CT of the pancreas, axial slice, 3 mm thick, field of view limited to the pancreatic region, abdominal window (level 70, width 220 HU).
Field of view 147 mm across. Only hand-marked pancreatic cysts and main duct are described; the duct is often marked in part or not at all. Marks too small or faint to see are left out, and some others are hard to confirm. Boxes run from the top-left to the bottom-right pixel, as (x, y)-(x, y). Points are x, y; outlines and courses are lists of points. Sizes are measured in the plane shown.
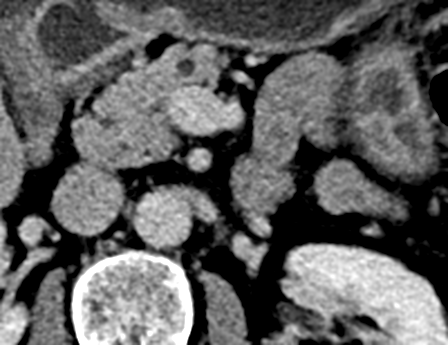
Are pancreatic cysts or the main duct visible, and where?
No pancreatic cyst is seen on this slice. The main pancreatic duct is cut across, about 5 mm wide. Position of the main duct: (185, 67).